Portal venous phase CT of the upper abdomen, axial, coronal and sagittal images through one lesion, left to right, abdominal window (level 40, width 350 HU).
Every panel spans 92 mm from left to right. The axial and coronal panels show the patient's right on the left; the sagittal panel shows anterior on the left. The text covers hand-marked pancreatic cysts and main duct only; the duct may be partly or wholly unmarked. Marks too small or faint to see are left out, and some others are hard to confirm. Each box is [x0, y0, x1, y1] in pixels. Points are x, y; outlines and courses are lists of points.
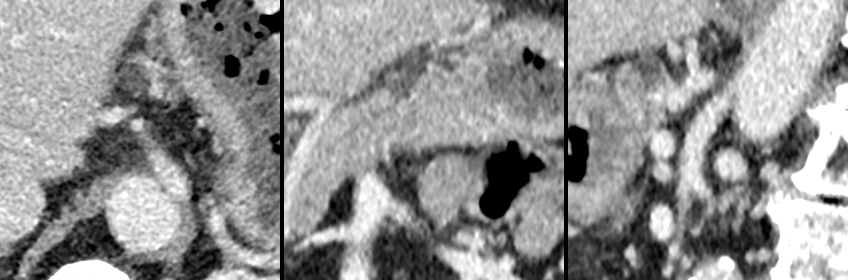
The three planes cross in a pancreatic cystic lesion. Here it spans about 14 mm from side to side, 10 mm from front to back and 17 mm from top to bottom. Volume: about 0.85 mL. Its attenuation is about 5 HU. Cyst on the axial panel at [120, 63, 151, 94]. Outline of the cyst on the coronal panel: 418,50 424,50 428,53 426,69 412,86 408,96 396,102 392,93 386,86 390,81 404,75 404,70 401,67 395,66 395,62 402,56 411,54. Position of the cyst on the sagittal panel: [632, 52, 662, 86].